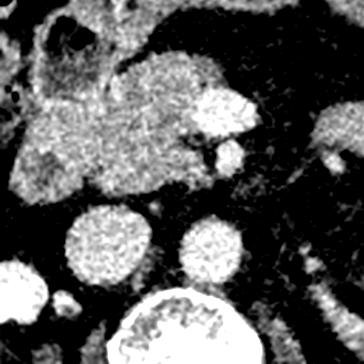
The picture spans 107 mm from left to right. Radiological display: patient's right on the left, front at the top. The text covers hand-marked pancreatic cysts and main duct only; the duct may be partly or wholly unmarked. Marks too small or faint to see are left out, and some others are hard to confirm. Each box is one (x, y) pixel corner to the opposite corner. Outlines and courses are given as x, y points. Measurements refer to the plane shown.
CT of the pancreas, transverse slice, abdominal window (level 50, width 250 HU).
A cyst is seen in the pancreas; it measures about 4 mm here. Cyst at (164, 122).